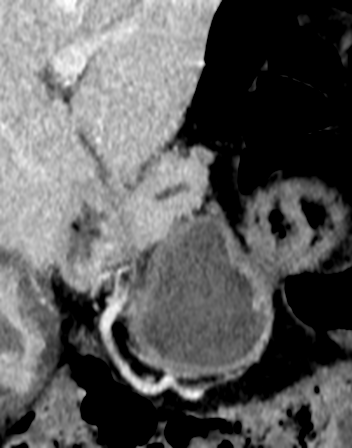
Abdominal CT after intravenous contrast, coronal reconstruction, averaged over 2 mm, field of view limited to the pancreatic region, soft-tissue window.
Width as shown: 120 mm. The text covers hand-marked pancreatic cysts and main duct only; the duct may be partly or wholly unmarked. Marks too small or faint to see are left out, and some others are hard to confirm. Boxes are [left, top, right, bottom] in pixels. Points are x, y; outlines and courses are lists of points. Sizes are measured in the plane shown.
This plane does not pass through a cyst. A 12 mm stretch of the main pancreatic duct lies in the plane, about 3 mm in caliber. The main duct runs through 158,196 181,186.